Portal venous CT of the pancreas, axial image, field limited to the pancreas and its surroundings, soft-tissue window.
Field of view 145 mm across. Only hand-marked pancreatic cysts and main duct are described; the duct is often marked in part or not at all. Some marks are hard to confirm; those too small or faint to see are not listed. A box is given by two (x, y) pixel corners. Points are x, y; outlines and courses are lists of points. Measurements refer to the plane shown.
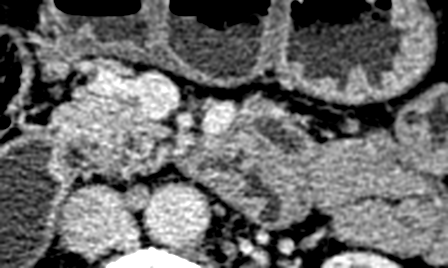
- Cysts: There is a pancreatic cystic lesion, measuring about 4 mm on this slice.
- Position: Cyst: (130, 142).
- Impression: Cystic lesion in the pancreas.